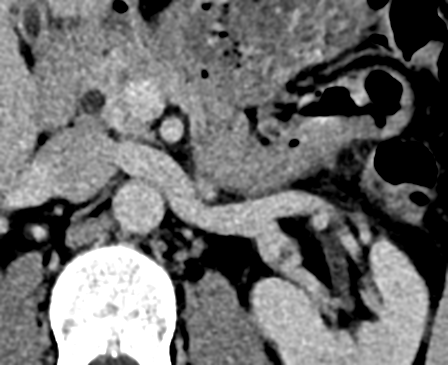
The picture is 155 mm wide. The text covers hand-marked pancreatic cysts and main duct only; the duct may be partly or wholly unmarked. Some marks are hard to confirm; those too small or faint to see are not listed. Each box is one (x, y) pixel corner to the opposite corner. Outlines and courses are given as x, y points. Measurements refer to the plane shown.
Abdominal CT after intravenous contrast, axial slice, 4 mm slab, field of view limited to the pancreatic region, window level 70, width 220 HU.
- Cysts: This slice does not pass through a cyst.
- Main duct: The main duct crosses this plane, about 3 mm in caliber.
- Position: Main duct at (124, 76).
- Impression: Main duct up to about 3 mm wide where seen.